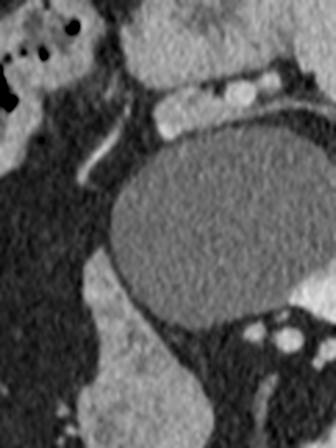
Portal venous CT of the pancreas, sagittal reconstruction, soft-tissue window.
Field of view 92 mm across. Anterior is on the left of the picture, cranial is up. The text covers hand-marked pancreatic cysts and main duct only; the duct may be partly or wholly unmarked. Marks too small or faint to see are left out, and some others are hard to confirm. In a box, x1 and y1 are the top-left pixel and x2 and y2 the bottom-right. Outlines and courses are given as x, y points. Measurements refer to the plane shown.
This plane does not pass through a cyst. The main duct crosses this plane, about 2 mm in diameter. Main duct at (191, 101).